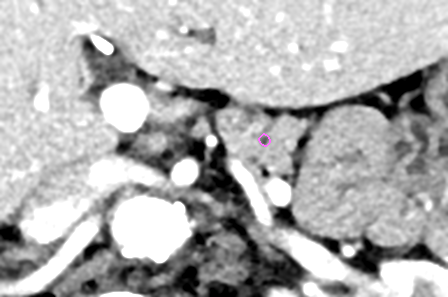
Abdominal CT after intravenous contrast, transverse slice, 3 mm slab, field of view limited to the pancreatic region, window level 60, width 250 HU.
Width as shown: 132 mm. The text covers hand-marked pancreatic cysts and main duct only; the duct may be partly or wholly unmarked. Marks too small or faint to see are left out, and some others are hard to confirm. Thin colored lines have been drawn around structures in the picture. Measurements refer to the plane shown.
The structure outlined in pink is the main pancreatic duct. This slice does not pass through a cyst. The main pancreatic duct is cut across, about 2 mm in caliber.